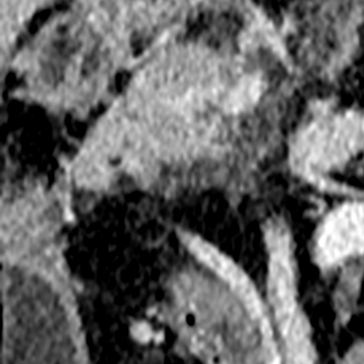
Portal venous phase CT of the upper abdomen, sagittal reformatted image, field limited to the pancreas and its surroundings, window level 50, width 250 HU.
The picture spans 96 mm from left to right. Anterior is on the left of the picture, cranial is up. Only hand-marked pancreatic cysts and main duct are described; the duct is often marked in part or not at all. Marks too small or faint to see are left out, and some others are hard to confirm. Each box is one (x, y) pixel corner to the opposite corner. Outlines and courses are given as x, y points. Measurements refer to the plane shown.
{"cysts": "There is a pancreatic cystic lesion, measuring about 4 mm on this plane.", "position": "Cyst: (114, 161).", "impression": "Pancreatic cystic lesion, up to 4 mm."}